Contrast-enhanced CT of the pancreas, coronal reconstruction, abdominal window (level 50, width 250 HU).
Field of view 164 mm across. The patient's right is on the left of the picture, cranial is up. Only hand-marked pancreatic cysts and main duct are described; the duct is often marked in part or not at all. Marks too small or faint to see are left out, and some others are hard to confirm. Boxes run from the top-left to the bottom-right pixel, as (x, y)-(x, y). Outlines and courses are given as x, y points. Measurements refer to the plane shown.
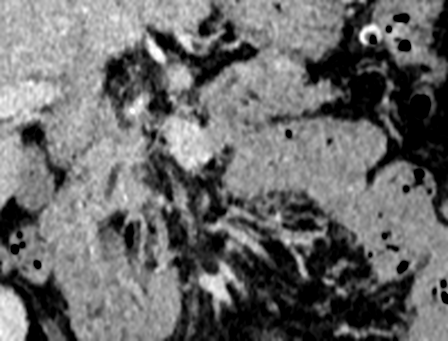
The main duct can be followed for about 12 mm on this plane, about 3 mm in caliber. Course of the main duct: (109, 189) (116, 168).